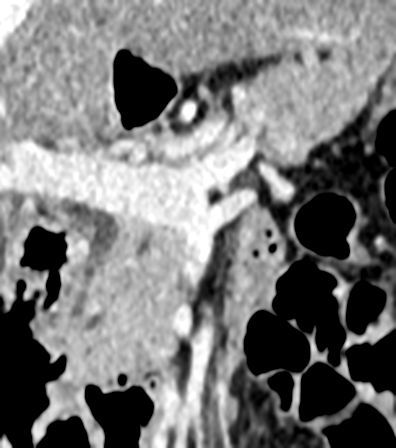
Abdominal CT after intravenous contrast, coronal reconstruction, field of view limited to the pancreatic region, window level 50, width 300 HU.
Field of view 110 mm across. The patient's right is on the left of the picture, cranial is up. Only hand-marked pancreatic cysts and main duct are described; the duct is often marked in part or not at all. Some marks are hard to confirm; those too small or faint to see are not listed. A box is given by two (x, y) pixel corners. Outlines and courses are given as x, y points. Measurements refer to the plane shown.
No pancreatic cyst is seen on this plane. The main duct is cut in two separate segments on this plane, about 3 mm wide. First duct segment: (95, 320). Second duct segment at (141, 251).